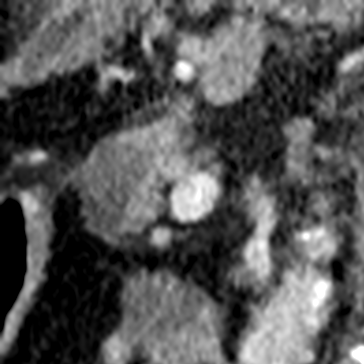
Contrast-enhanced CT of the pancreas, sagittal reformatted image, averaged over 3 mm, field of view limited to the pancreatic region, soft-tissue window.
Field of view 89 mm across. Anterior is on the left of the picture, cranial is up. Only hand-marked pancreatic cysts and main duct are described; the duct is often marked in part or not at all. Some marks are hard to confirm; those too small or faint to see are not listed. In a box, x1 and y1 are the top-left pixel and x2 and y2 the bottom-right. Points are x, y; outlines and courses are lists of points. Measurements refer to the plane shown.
- Cysts: There is a pancreatic cystic lesion, measuring about 23 by 15 mm on this plane.
- Measurements: It measures about 20 HU.
- Position: Cyst: x1=73 y1=148 x2=143 y2=234.
- Impression: 23 mm cystic lesion in the pancreas.